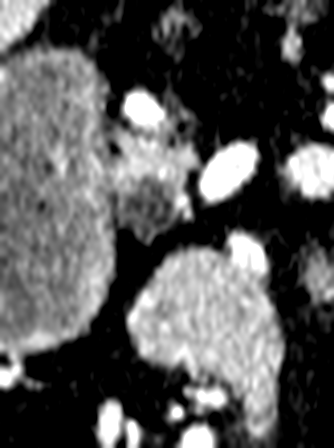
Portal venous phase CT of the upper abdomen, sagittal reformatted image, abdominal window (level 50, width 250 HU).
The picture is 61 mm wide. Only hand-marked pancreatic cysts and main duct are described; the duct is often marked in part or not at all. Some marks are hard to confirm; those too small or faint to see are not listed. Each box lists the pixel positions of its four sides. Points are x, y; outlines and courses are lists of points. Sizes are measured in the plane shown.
A cyst is seen in the pancreas; it measures about 11 by 10 mm here. Its attenuation is about 0 HU. Outline of the cyst: (144, 178) (153, 179) (163, 186) (169, 193) (177, 214) (176, 220) (169, 227) (147, 237) (134, 233) (120, 216) (122, 207).